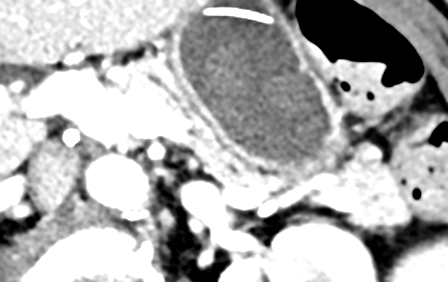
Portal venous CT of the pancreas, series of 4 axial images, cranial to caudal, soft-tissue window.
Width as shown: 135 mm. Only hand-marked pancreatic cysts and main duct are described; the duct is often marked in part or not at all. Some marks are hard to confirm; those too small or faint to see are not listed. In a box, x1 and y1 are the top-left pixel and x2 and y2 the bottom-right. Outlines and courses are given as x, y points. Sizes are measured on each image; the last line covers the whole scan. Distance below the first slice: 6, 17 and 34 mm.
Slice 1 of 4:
This slice does not pass through a cyst. The main duct is cut in three separate segments on this slice, about 3 mm in caliber. The first duct segment runs through 153,78 175,98. Position of the second duct segment: (185, 111). Third duct segment: (231, 168).
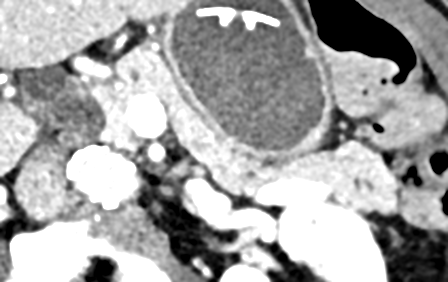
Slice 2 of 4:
No pancreatic cyst is seen on this slice. The main duct is cut in two separate segments on this slice, about 3 mm in caliber. First duct segment: (134, 74). Position of the second duct segment: (356, 181).
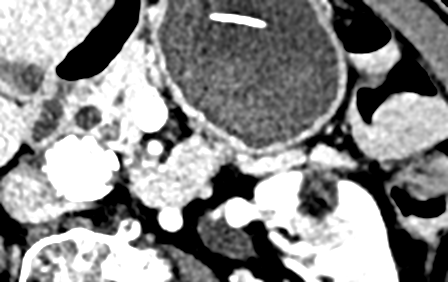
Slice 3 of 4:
This slice shows a cystic lesion in the pancreas, about 5 mm. The main pancreatic duct is cut across, about 3 mm in caliber. Cyst at x1=100 y1=126 x2=114 y2=140. Position of the main duct: (119, 99).
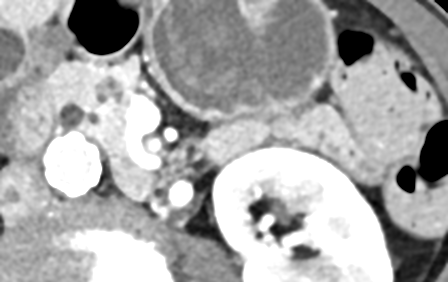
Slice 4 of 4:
A cystic lesion is seen in the pancreas; it measures about 9 mm here. Cyst: x1=95 y1=77 x2=122 y2=103.
Summary: Two pancreatic cysts; the largest measures up to 16 mm. The main duct measures up to about 3 mm.